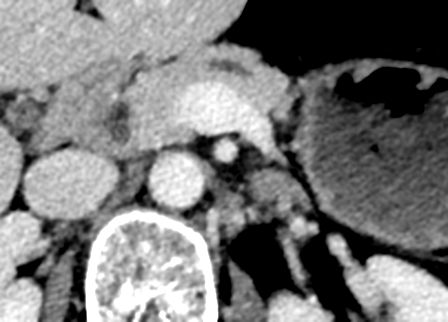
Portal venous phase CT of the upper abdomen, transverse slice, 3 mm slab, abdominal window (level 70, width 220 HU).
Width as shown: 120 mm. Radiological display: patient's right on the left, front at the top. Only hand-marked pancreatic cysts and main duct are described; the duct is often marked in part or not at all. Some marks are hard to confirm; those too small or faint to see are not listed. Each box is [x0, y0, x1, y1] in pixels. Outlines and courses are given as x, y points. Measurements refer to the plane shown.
This slice does not pass through a cyst. The main pancreatic duct runs in this plane for about 11 mm, about 3 mm wide. The main duct runs through 214,64 243,71.